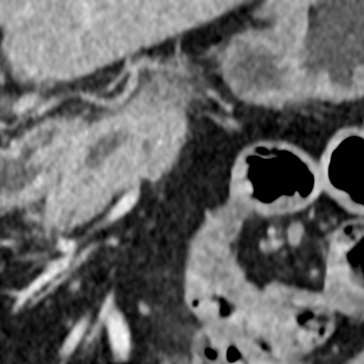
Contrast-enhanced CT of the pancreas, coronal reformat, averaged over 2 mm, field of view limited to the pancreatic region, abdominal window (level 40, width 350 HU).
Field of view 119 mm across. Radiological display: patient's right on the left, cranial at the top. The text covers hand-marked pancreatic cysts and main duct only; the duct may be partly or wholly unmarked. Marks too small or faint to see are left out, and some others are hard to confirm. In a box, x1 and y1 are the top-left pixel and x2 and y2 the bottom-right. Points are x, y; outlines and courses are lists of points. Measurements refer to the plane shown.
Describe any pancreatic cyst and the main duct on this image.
Pancreatic cystic lesion, about 4 mm in this plane. The main pancreatic duct is cut across, about 5 mm wide. Position of the cyst: (145, 145). Position of the main duct: (107, 145).